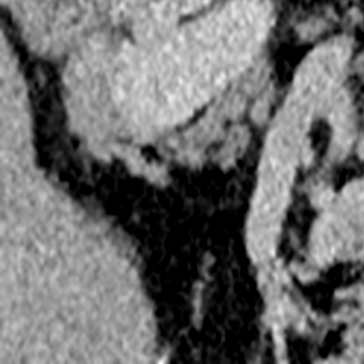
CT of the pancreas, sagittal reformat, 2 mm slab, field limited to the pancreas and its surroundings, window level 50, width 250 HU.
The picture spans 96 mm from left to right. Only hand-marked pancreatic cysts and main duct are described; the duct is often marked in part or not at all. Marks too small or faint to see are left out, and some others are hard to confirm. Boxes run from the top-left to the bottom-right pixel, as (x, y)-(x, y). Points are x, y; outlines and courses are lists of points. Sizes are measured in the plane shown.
{"cysts": "A cyst is seen in the pancreas; it measures about 4 mm here.", "position": "Cyst: (168, 156).", "impression": "Pancreatic cyst."}